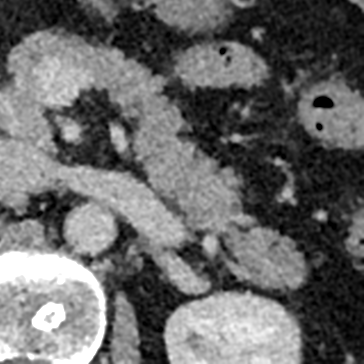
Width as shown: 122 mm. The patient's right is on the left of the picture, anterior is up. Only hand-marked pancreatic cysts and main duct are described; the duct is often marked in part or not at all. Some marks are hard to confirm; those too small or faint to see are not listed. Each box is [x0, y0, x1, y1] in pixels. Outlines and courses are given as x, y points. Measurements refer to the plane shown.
Portal venous phase CT of the upper abdomen, transverse slice, field of view limited to the pancreatic region, window level 40, width 350 HU.
Findings: Pancreatic cystic lesion, about 4 mm in this plane. The main duct crosses this plane, about 3 mm wide. Cyst: (274, 244). Main duct at (33, 56).
Impression: Pancreatic cystic lesion. Main pancreatic duct up to about 3 mm in this view.